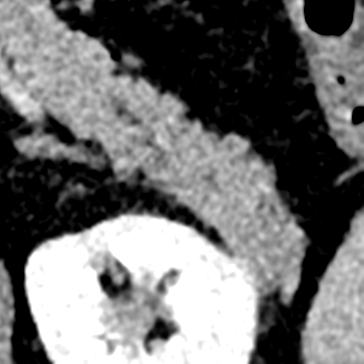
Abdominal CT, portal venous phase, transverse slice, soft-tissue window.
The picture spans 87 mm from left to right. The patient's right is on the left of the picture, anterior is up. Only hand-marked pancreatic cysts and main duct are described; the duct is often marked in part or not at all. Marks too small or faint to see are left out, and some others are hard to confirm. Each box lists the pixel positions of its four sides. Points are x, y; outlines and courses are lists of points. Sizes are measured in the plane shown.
Findings: The main pancreatic duct meets this plane in three places, about 3 mm in caliber. Course of the first duct segment: (117, 104) (135, 121). The second duct segment runs through (149, 139) (161, 157). Third duct segment at (211, 181).
Summary: Main pancreatic duct up to about 3 mm in this view.